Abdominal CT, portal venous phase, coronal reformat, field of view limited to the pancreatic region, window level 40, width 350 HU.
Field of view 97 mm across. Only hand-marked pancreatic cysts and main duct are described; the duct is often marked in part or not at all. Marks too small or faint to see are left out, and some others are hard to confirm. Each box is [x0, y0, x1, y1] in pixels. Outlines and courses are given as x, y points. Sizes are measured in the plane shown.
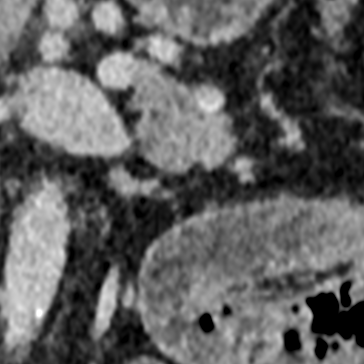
There is a pancreatic cystic lesion, measuring about 4 mm on this plane. Position of the cyst: (154, 114).